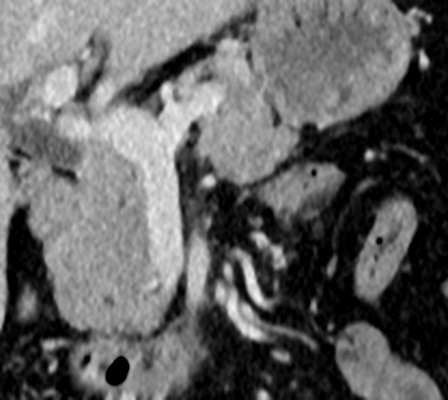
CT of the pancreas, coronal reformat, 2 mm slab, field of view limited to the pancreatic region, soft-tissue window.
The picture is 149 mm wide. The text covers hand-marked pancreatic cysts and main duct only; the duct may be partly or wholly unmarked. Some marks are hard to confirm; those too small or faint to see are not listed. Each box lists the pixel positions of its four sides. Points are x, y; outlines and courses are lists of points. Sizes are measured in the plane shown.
On this image: This plane shows a cyst in the pancreas, about 4 mm. The main pancreatic duct is cut across, about 3 mm in caliber. Cyst at (108, 301). Main duct: (121, 204).
Summary: Cyst in the pancreas. Main pancreatic duct up to about 3 mm in this view.